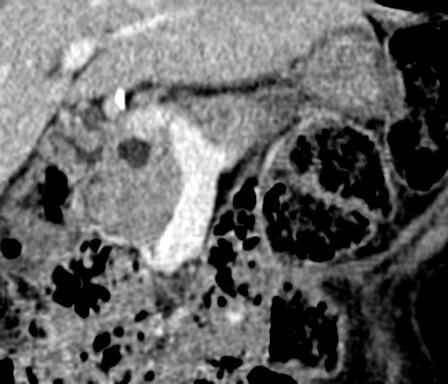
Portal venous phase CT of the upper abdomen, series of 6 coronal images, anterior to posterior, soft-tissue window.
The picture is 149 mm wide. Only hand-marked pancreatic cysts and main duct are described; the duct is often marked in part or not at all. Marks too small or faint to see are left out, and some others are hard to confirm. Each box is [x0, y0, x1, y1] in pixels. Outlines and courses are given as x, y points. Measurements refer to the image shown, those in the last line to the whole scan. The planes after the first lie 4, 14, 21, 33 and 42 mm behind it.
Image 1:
This plane shows a cyst in the pancreas, about 12 x 11 mm. The main pancreatic duct is cut across, about 3 mm wide. Cyst: [117, 138, 150, 170]. Position of the main duct: (223, 114).
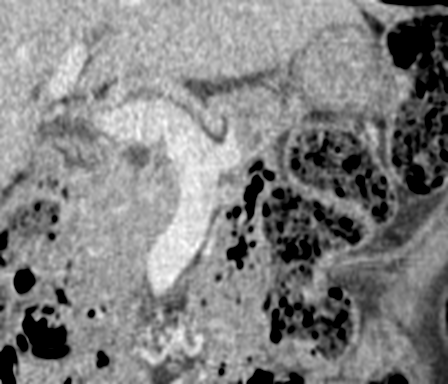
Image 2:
There are two pancreatic cysts in view. They are listed from left to right on the picture. The first measures about 9 mm. The second is about 5 mm. The main pancreatic duct runs in this plane for about 7 mm, about 2 mm in caliber. First cyst: [123, 147, 149, 171]. Second cyst: (257, 137). Course of the main duct: 243,114 251,114.
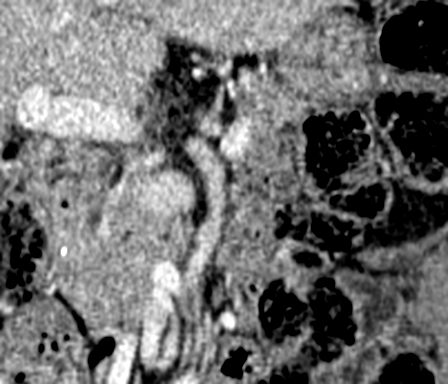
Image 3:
This plane shows a cyst in the pancreas, about 4 mm. The main pancreatic duct is cut across, about 3 mm in caliber. Cyst: (165, 237). Position of the main duct: (268, 111).
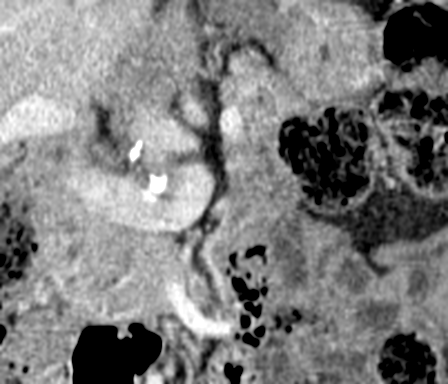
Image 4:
This plane does not pass through a cyst. The main pancreatic duct is cut across, about 3 mm wide. Main duct at (262, 98).
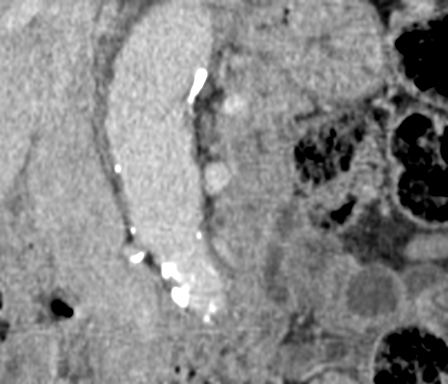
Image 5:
This plane does not pass through a cyst. The main pancreatic duct is cut across, about 3 mm wide. Main duct: (263, 94).
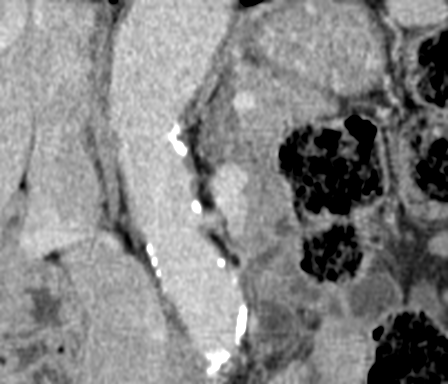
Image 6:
No pancreatic cyst is seen on this plane. The main duct crosses this plane, about 2 mm wide. Main duct at (280, 101).
Conclusion: Three cystic lesions of the pancreas, the largest 16 mm. The main duct measures up to about 3 mm.